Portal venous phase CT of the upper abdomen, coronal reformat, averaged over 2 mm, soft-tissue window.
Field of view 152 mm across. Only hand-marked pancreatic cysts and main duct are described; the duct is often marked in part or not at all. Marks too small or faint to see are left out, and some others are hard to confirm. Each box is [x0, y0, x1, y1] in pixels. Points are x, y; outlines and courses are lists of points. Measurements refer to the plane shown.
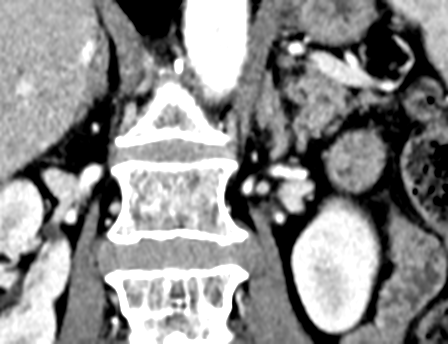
No pancreatic cyst is seen on this plane. The main duct crosses this plane, about 3 mm in diameter. Position of the main duct: (323, 99).